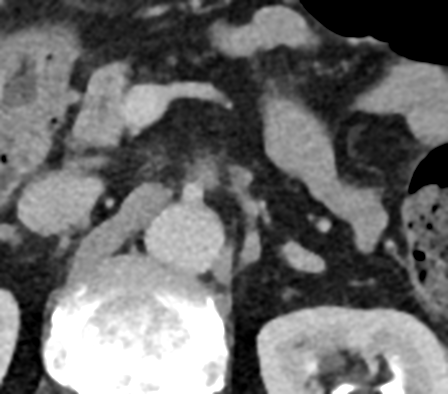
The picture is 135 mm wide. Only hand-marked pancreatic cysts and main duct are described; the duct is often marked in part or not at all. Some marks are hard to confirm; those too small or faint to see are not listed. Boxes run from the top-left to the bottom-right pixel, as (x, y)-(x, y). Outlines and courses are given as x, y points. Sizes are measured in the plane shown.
CT of the pancreas, axial image, averaged over 3 mm, field of view limited to the pancreatic region, abdominal window (level 40, width 350 HU).
No pancreatic cyst is seen on this slice. The main duct crosses this plane, about 3 mm wide. Position of the main duct: (102, 105).